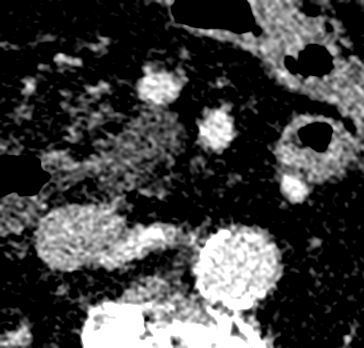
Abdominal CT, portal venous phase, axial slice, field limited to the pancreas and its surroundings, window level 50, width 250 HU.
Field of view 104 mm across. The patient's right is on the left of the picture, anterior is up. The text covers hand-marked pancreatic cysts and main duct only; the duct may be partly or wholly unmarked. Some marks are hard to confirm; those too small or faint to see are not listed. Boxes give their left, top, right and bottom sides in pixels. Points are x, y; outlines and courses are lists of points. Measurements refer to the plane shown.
Findings: Pancreatic cystic lesion, about 29 by 17 mm in this plane. It measures about 0 HU. Cyst: left=96, top=110, right=182, bottom=191.
IMPRESSION: Pancreatic cystic lesion.